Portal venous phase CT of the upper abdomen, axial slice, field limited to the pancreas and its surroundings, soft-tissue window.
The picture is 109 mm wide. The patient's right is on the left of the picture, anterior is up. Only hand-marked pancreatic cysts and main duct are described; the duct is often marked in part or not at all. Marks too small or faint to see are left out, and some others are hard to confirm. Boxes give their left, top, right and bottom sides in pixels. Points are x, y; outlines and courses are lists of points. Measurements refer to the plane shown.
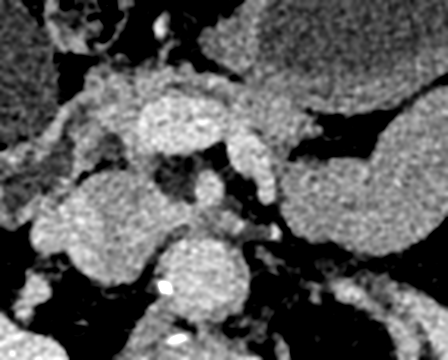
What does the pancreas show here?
No pancreatic cyst is seen on this slice. A 15 mm stretch of the main pancreatic duct lies in the plane, about 3 mm in diameter. Course of the main duct: (171, 85) (204, 91) (225, 99).